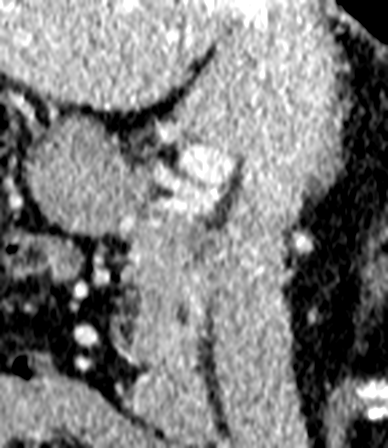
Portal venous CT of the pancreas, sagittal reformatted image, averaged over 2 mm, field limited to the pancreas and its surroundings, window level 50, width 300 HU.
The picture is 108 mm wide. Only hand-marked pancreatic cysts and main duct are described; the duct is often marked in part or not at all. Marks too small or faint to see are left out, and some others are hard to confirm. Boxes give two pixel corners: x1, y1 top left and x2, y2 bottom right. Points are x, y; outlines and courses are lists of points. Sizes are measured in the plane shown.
On this image: No pancreatic cyst is seen on this plane. The main duct crosses this plane, about 4 mm in caliber. Main duct: (182, 315).
Conclusion: Main duct up to about 4 mm wide where seen.